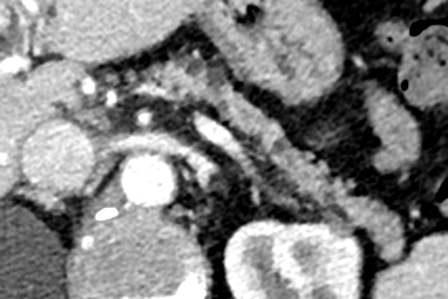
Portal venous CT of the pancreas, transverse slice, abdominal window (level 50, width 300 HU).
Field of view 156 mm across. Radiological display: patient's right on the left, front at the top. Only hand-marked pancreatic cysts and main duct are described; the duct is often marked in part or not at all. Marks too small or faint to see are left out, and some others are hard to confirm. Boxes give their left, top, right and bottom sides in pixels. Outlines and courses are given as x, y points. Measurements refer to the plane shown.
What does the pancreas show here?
There are four pancreatic cystic lesions in view. They are listed from left to right, the upper first where one lies above another. The first measures about 7 x 5 mm. The second measures about 9 by 7 mm. The third measures about 4 mm. The fourth is about 6 x 5 mm. The first and second are under 3 mm apart and together measure about 15 x 10 mm. The second measures about 10 HU. First cyst: left=186, top=59, right=202, bottom=74. Outline of the second cyst: (214, 67) (221, 67) (225, 75) (224, 82) (217, 91) (213, 91) (208, 86) (206, 80) (207, 71). Third cyst at (222, 106). Fourth cyst at left=272, top=140, right=284, bottom=153.